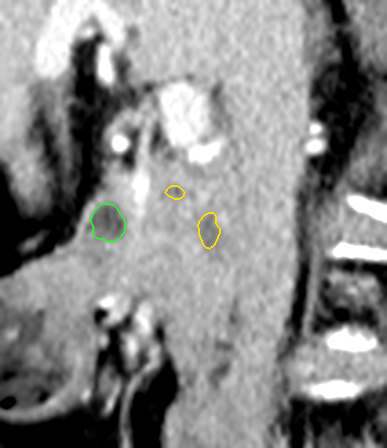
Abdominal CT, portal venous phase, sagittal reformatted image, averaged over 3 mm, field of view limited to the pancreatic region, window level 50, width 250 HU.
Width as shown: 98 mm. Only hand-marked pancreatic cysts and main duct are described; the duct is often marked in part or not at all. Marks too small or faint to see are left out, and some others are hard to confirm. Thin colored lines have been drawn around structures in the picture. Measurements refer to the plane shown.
{"outlines": "The structure outlined in green is a cystic lesion of the pancreas. The structure outlined in yellow is the main pancreatic duct.", "cysts": "There is a pancreatic cyst, measuring about 9 by 8 mm on this plane.", "main duct": "The main pancreatic duct meets this plane in two places, about 4 mm wide.", "impression": "Cyst in the pancreas. Main duct up to about 4 mm wide where seen."}